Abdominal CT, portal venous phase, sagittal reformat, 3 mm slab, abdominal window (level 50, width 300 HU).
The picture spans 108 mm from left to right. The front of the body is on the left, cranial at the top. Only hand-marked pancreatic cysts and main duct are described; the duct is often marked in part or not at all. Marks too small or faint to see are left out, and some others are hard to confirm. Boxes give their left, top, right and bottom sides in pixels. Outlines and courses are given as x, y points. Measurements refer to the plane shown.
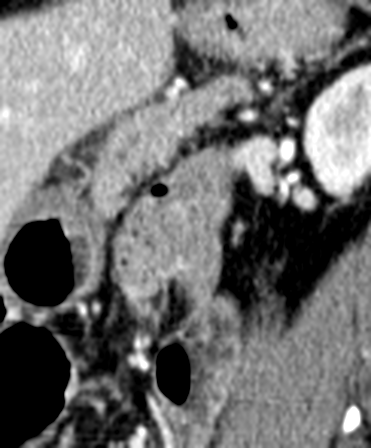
{"cysts": "This plane does not pass through a cyst.", "main duct": "The main pancreatic duct is cut across, about 2 mm in diameter.", "position": "Position of the main duct: (134, 139).", "impression": "Main duct up to about 2 mm wide where seen."}